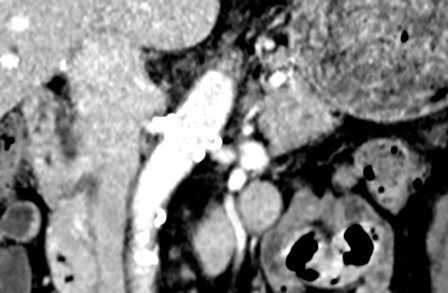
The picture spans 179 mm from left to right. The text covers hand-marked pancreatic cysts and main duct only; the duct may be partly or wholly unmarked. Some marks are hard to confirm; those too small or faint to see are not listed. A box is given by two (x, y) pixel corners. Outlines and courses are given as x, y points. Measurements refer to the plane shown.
Portal venous CT of the pancreas, coronal reformat, averaged over 2 mm, field limited to the pancreas and its surroundings, soft-tissue window.
There is a pancreatic cyst, measuring about 5 mm on this plane. The main duct crosses this plane, about 3 mm in diameter. Cyst: (44, 152)-(50, 164). Position of the main duct: (307, 115).